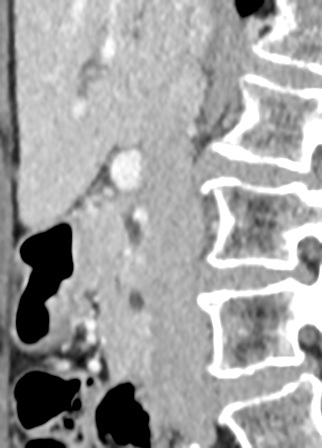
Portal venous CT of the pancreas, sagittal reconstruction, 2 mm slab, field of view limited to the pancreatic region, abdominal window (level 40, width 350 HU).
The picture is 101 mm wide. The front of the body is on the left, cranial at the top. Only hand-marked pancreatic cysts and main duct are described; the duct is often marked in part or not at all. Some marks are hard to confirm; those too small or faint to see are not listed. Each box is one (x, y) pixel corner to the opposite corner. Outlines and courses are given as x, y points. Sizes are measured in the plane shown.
On this image: This plane does not pass through a cyst. The main duct crosses this plane, about 4 mm wide. Position of the main duct: (136, 300).
Impression: Main duct up to about 4 mm wide where seen.